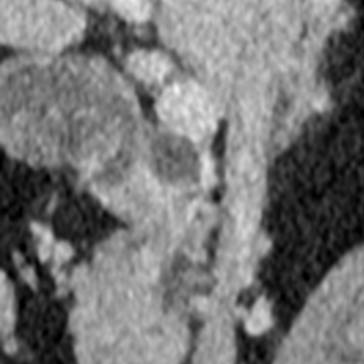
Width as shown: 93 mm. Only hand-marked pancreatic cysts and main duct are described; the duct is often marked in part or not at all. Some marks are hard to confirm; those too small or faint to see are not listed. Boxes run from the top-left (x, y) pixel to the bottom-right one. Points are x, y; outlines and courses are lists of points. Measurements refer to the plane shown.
Portal venous phase CT of the upper abdomen, sagittal reformat, field limited to the pancreas and its surroundings, abdominal window (level 40, width 350 HU).
FINDINGS: There is a pancreatic cystic lesion, measuring about 7 x 6 mm on this plane. Cyst: (122, 233) to (144, 258).
Impression: Pancreatic cystic lesion, up to 7 mm.